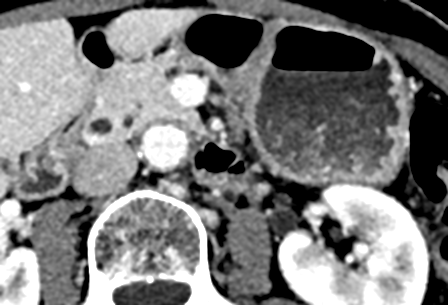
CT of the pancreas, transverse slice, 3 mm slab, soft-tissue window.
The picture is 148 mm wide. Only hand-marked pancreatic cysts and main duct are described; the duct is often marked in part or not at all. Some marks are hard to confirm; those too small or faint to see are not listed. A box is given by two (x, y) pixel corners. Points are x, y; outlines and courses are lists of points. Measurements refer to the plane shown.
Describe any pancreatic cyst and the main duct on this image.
No pancreatic cyst is seen on this slice. The main duct is cut in two separate segments on this slice, about 4 mm wide. Position of the first duct segment: (128, 121). Second duct segment: (139, 106).